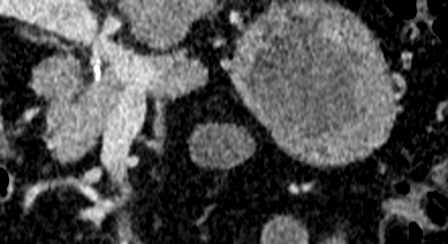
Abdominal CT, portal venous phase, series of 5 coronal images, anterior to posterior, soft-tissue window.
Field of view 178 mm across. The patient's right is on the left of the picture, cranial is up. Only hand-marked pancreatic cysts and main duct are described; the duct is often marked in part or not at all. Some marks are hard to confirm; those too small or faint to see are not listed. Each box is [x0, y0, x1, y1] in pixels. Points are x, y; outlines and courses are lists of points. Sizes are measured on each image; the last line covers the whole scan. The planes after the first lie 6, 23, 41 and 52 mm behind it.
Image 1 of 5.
No pancreatic cyst is seen on this plane. The main pancreatic duct is cut across, about 2 mm wide. Main duct: (176, 65).
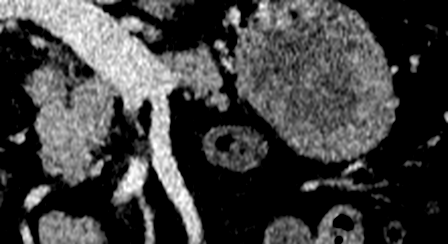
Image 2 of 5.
This plane does not pass through a cyst. The main pancreatic duct meets this plane in two places, about 2 mm in diameter. First duct segment: (96, 114). Position of the second duct segment: (193, 66).
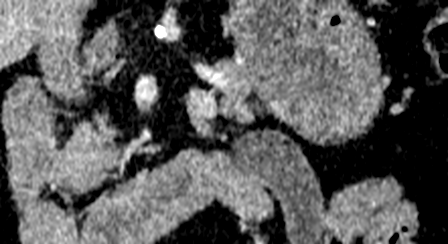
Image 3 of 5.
Pancreatic cyst, about 4 mm in this plane. Position of the cyst: (250, 99).
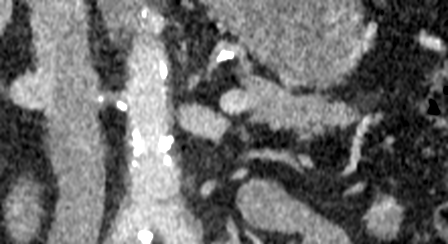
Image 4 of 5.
A cyst is seen in the pancreas; it measures about 4 mm here. Cyst at (303, 109).
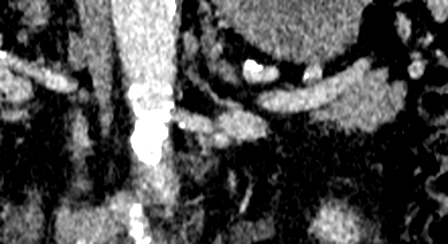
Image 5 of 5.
A cyst is seen in the pancreas; it measures about 7 by 4 mm here. Cyst: [385, 94, 394, 109].
Summary: Three pancreatic cysts; the largest measures up to 8 mm. Main pancreatic duct up to about 2 mm.